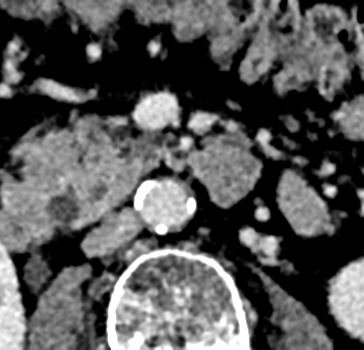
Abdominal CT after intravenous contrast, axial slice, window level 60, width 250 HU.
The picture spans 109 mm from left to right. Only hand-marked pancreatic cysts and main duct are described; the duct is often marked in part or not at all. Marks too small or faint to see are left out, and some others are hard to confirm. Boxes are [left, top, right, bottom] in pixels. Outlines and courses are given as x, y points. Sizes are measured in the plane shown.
Description: This slice shows a cystic lesion in the pancreas, about 9 x 7 mm. Its attenuation is about 35 HU. The main pancreatic duct is cut across, about 4 mm in diameter. Position of the cyst: [134, 131, 157, 159]. Main duct: (99, 190).
Impression: Cystic lesion in the pancreas. Main duct up to about 4 mm wide where seen.